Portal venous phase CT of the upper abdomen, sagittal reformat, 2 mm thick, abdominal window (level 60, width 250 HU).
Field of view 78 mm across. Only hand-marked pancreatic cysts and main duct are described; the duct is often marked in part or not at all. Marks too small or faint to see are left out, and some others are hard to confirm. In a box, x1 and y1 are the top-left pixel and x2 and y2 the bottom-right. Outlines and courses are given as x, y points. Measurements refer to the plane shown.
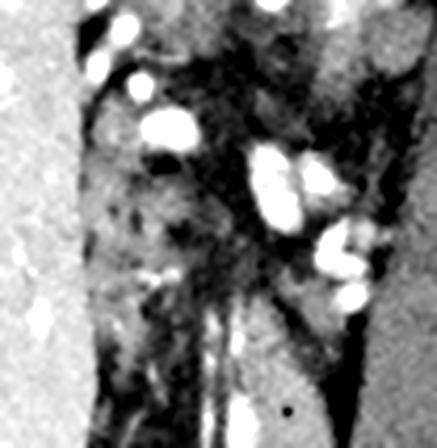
Findings: This plane does not pass through a cyst. The main duct crosses this plane, about 3 mm in diameter. Main duct: (114, 212).
Impression: Main duct up to about 3 mm wide where seen.